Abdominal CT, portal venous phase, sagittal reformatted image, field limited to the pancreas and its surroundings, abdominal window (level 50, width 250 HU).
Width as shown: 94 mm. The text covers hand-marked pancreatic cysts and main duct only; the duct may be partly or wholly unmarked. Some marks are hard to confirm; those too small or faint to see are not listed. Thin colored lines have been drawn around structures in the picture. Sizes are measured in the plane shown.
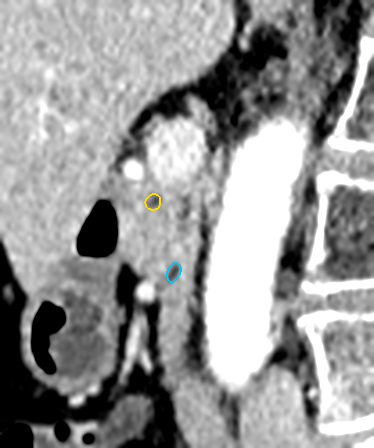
The structure outlined in blue is a cystic lesion of the pancreas. The structure outlined in yellow is the main pancreatic duct. A cystic lesion is seen in the pancreas; it measures about 5 mm here. The main pancreatic duct is cut across, about 3 mm wide.